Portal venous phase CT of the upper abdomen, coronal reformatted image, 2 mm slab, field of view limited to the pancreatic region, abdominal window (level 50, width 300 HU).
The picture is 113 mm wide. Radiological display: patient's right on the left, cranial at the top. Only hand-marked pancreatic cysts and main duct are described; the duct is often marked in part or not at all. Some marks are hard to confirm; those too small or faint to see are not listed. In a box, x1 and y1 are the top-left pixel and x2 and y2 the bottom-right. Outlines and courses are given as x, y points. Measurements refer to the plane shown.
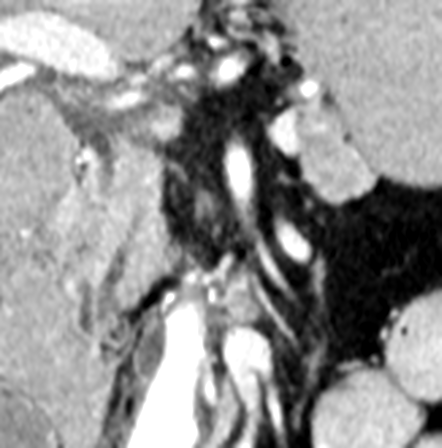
- Cysts: This plane does not pass through a cyst.
- Main duct: A 20 mm stretch of the main pancreatic duct lies in the plane, about 4 mm in diameter.
- Position: The main duct runs through 102,314 110,282 121,253.
- Impression: Main duct up to about 4 mm wide where seen.